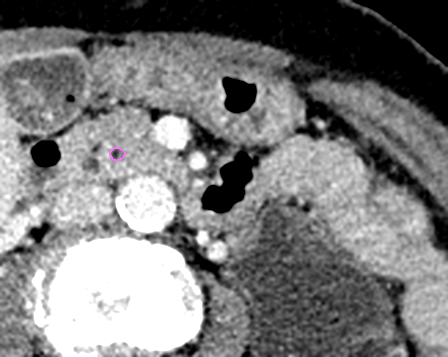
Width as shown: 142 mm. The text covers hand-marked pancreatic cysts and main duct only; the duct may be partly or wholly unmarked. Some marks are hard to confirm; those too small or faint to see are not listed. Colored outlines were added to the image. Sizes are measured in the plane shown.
Portal venous CT of the pancreas, transverse slice, 3 mm thick, soft-tissue window.
- Outlines: The structure outlined in pink is the main pancreatic duct.
- Cysts: This slice does not pass through a cyst.
- Main duct: The main pancreatic duct is cut across, about 4 mm wide.
- Impression: Main pancreatic duct up to about 4 mm in this view.